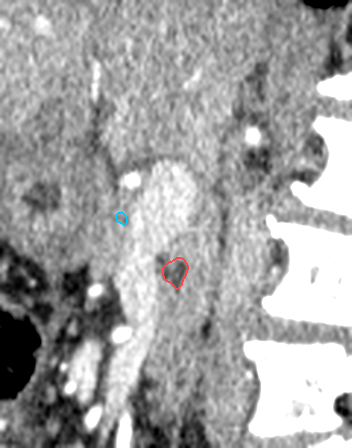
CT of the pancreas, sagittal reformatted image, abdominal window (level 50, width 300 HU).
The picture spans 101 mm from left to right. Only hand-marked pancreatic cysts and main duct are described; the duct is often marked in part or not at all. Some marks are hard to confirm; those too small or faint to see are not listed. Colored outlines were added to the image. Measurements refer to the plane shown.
Description: The structure outlined in red is a cystic lesion of the pancreas. The structure outlined in blue is the main pancreatic duct. Pancreatic cyst, about 8 by 6 mm in this plane. The main duct crosses this plane, about 2 mm in diameter.
Summary: Cyst in the pancreas. Main pancreatic duct up to about 2 mm in this view.